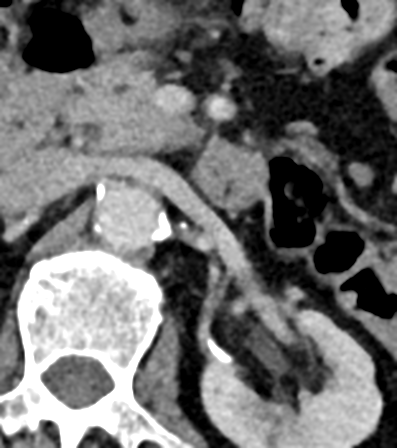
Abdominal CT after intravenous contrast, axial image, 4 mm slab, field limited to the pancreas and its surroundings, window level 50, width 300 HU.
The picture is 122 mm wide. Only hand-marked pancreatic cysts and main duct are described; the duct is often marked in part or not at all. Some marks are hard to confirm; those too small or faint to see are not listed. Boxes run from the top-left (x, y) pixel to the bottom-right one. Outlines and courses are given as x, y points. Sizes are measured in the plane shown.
{"cysts": "No pancreatic cyst is seen on this slice.", "main duct": "The main duct crosses this plane, about 4 mm in caliber.", "position": "Main duct at (121, 88).", "impression": "Main pancreatic duct up to about 4 mm in this view."}